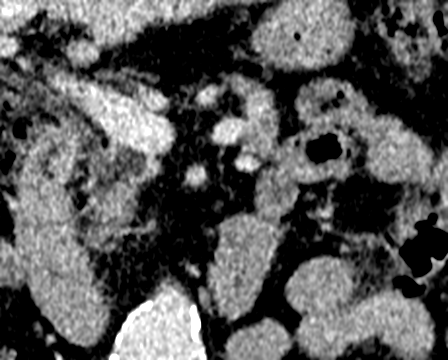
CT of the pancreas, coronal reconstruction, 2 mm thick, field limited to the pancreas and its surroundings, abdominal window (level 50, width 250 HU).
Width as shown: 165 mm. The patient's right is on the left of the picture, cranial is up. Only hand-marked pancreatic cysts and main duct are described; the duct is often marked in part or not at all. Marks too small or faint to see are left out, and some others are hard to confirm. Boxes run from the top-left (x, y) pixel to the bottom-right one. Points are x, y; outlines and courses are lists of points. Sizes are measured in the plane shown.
{"cysts": "This plane shows a cystic lesion in the pancreas, about 12 x 9 mm.", "measurements": "Its attenuation is about 5 HU; the surrounding tissue measures about 80 HU.", "position": "Cyst: (115, 147) to (146, 174).", "impression": "Cystic lesion in the pancreas."}